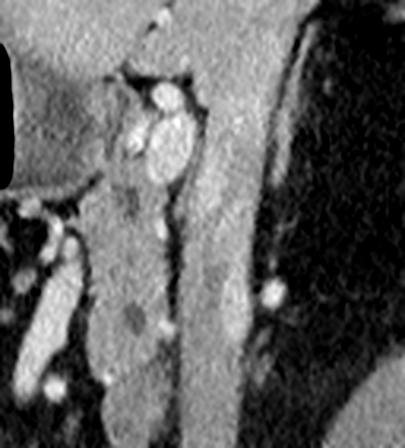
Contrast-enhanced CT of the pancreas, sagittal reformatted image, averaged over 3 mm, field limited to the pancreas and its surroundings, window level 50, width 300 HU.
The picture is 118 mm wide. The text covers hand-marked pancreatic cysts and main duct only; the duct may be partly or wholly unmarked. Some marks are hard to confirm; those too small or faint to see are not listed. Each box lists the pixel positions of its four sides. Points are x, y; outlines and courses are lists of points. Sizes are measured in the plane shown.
There is a pancreatic cyst, measuring about 10 x 7 mm on this plane. Its attenuation is about 10 HU. The main pancreatic duct is cut across, about 5 mm in caliber. The edge of the cyst runs through (131, 303) (137, 305) (145, 317) (143, 329) (138, 335) (134, 335) (122, 323) (123, 310). Position of the main duct: (126, 197).